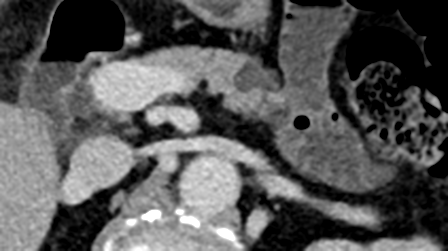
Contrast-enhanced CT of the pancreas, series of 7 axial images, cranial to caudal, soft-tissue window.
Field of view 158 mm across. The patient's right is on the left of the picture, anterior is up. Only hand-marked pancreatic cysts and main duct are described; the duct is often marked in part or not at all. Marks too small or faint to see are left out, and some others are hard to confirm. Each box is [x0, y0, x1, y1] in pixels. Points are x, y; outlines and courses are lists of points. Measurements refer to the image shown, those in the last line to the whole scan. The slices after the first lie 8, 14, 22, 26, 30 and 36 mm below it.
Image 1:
There is a pancreatic cyst, measuring about 12 by 10 mm on this slice. Its attenuation is about 10 HU. Outline of the cyst: 248,62 253,62 259,67 261,72 261,82 258,86 247,92 243,92 235,87 233,77 236,72.
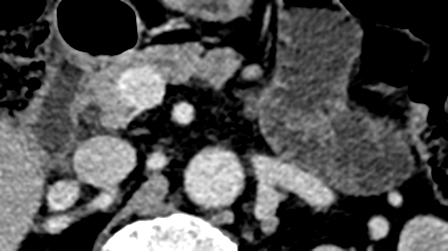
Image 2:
The main duct can be followed for about 8 mm on this slice, about 2 mm in caliber. The main duct runs through 158,61 172,63.
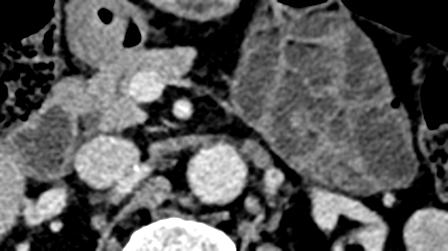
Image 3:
No pancreatic cyst is seen on this slice. The main pancreatic duct runs in this plane for about 9 mm, about 3 mm in diameter. Course of the main duct: 118,93 121,77.
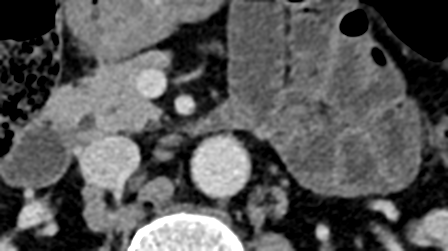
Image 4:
This slice does not pass through a cyst. The main duct crosses this plane, about 3 mm in caliber. Position of the main duct: (113, 109).
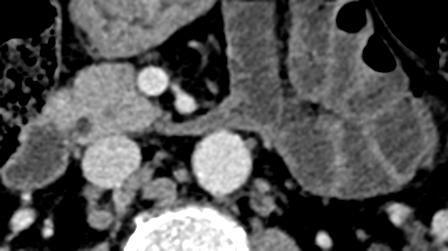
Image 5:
This slice does not pass through a cyst. The main pancreatic duct is cut across, about 3 mm in diameter. Position of the main duct: (108, 113).
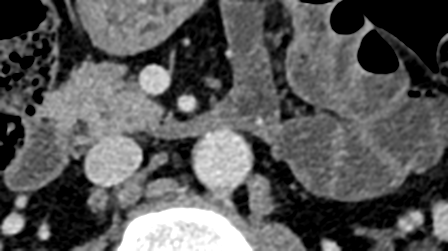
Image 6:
No pancreatic cyst is seen on this slice. The main duct crosses this plane, about 3 mm in caliber. Position of the main duct: (103, 115).
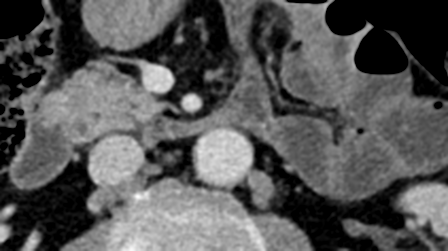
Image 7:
No pancreatic cyst is seen on this slice. The main pancreatic duct is cut across, about 3 mm wide. Main duct: (96, 115).
IMPRESSION: One cyst in the pancreas, 15 mm. The main duct measures up to about 3 mm.